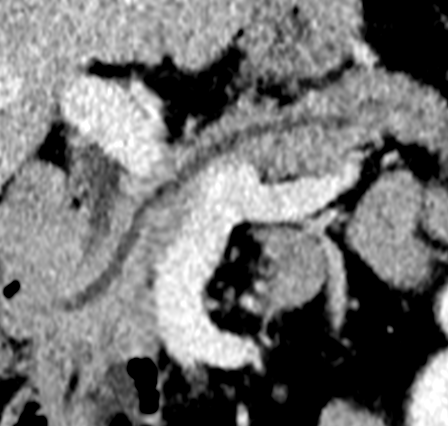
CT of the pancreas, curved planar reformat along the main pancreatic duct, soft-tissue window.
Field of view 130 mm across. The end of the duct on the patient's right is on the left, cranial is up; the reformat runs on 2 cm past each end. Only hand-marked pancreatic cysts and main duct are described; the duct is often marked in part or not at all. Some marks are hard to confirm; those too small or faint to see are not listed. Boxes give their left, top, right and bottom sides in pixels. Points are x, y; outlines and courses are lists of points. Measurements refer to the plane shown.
The longest visible stretch of the main duct spans about 105 mm, with three further segments on this reformat; it is 2 to 4 mm in caliber. Course of the first duct segment: (67, 307) (118, 260) (160, 193) (216, 150) (288, 124) (349, 105). The second duct segment runs through (364, 104) (383, 103). Third duct segment: (405, 107). Fourth duct segment: (419, 114).